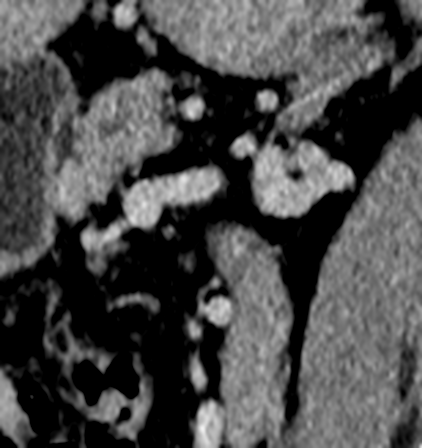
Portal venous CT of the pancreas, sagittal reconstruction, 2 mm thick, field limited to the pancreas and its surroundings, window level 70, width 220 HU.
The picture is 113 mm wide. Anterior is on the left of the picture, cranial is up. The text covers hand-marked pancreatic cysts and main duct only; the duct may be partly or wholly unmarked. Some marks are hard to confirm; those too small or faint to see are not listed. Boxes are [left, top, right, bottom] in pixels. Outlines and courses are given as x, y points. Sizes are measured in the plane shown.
FINDINGS: No pancreatic cyst is seen on this plane. The main pancreatic duct is cut across, about 4 mm wide. Main duct at (107, 130).
Conclusion: Main pancreatic duct up to about 4 mm in this view.